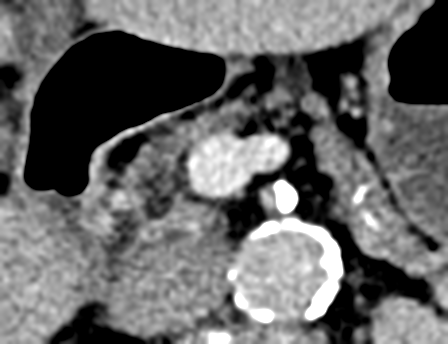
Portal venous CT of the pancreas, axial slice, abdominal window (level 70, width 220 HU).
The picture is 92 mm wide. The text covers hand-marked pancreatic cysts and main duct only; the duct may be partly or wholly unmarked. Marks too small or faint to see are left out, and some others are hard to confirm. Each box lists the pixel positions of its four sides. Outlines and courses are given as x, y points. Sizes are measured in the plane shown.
On this image: Two pancreatic cystic lesions are seen on this slice. From left to right on the picture: The first measures about 8 x 6 mm. The second measures about 5 mm. Position of the first cyst: left=278, top=62, right=311, bottom=95. Position of the second cyst: (317, 200).
Conclusion: Two pancreatic cysts in this view.